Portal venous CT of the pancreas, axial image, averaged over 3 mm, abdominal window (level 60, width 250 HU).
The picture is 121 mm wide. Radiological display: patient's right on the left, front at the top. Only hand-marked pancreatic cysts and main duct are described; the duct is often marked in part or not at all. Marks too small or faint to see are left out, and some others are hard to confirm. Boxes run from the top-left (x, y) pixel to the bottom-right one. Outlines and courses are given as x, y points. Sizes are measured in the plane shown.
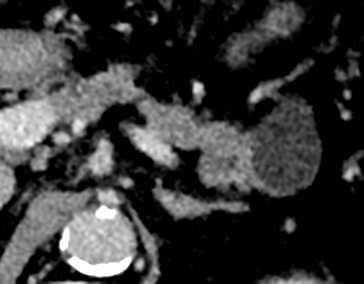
- Cysts: There are two pancreatic cystic lesions in view. From left to right on the picture: The first is about 4 mm. The second measures about 3.0 x 2.3 cm.
- Measurements: The second measures about 0 HU.
- Position: First cyst at (231, 162). The edge of the second cyst runs through 288,103 297,104 311,119 317,139 317,161 307,179 290,188 276,189 262,181 255,173 251,163 253,144 252,134 266,116 281,109.
- Impression: Two pancreatic cysts in this view.